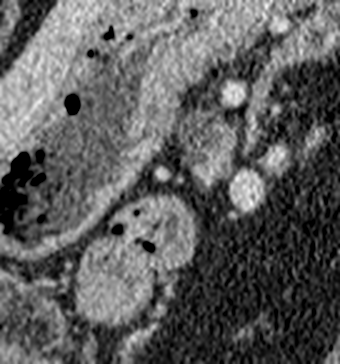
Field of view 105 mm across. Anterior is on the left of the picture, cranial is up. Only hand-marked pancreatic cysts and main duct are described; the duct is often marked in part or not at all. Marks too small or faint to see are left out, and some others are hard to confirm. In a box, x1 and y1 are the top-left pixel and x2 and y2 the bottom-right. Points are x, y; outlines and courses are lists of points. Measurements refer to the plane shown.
Portal venous CT of the pancreas, sagittal reformat, soft-tissue window.
Description: Pancreatic cyst, about 1.7 x 1.3 cm in this plane. It measures about 15 HU. Position of the cyst: x1=179 y1=107 x2=220 y2=162.
Summary: 17 mm cyst in the pancreas.